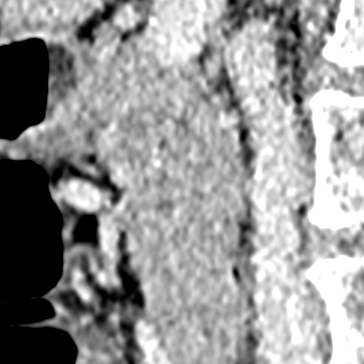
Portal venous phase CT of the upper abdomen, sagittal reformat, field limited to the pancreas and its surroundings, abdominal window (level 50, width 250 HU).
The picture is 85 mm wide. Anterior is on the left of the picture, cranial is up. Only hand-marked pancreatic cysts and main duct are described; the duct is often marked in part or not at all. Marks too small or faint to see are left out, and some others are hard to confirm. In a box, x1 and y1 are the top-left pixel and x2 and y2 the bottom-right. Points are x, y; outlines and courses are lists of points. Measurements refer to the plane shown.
On this image: Two pancreatic cysts are seen on this plane. From left to right on the picture: The first measures about 3 mm. The second is about 4 mm. First cyst: (163, 142). Second cyst: (181, 125).
Impression: Two pancreatic cysts in this view.